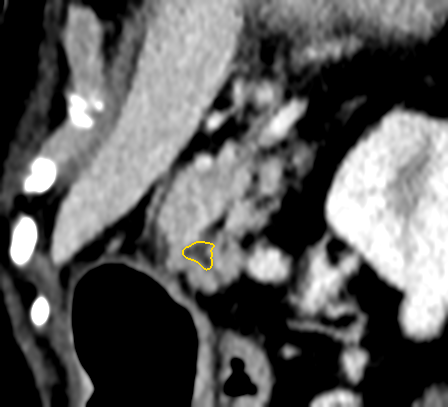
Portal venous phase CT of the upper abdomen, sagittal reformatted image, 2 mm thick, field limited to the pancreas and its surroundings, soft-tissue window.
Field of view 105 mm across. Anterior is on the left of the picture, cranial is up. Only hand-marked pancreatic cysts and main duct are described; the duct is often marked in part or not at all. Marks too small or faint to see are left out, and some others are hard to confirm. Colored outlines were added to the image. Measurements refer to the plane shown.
The yellow outline marks the main pancreatic duct. No pancreatic cyst is seen on this plane. The main pancreatic duct is cut across, about 3 mm in diameter.